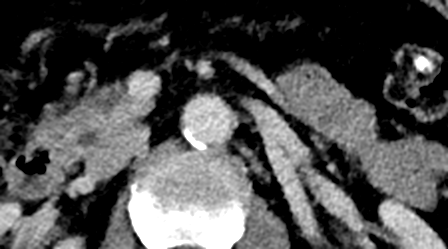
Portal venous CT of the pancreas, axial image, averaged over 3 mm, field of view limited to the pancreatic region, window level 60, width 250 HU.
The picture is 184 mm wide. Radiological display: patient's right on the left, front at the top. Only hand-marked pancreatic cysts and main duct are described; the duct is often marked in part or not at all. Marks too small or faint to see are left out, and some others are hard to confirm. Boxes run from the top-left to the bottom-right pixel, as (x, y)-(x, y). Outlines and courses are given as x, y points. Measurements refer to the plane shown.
On this image: No pancreatic cyst is seen on this slice. The main duct crosses this plane, about 5 mm wide. Main duct: (86, 139).
IMPRESSION: Main duct up to about 5 mm wide where seen.